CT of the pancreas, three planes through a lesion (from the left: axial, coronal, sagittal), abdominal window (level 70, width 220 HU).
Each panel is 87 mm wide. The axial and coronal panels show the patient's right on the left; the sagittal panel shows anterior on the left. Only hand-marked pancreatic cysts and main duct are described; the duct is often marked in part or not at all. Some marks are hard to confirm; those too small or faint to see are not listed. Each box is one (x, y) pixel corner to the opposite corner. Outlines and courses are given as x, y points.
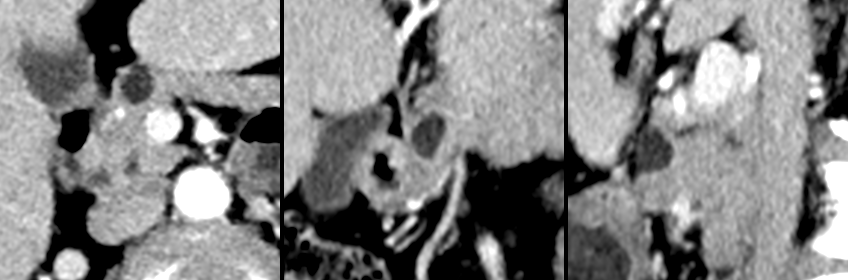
All three panels show a cyst in the pancreas. Here it spans about 11 mm from side to side, 13 mm from front to back and 15 mm from top to bottom. It measures about 15 HU. The main pancreatic duct is visible on the axial and sagittal panels, about 4 mm wide. Outline of the cyst on the axial panel: 134,64 147,65 153,81 152,90 149,96 138,103 131,103 127,100 121,88 123,78. The edge of the cyst on the coronal panel runs through 432,112 443,118 445,127 444,133 438,142 434,153 430,158 425,158 415,152 412,142 412,131 424,117. Outline of the cyst on the sagittal panel: 646,124 660,130 670,143 672,155 668,164 661,169 649,172 638,172 635,155 632,151 632,144 641,128.